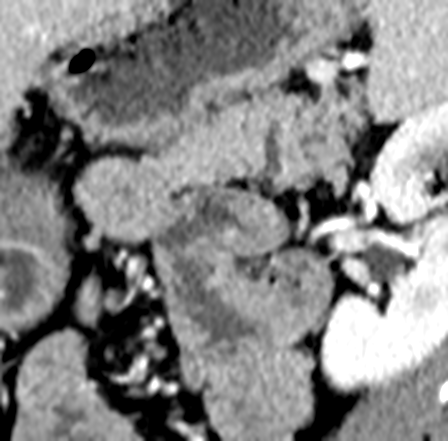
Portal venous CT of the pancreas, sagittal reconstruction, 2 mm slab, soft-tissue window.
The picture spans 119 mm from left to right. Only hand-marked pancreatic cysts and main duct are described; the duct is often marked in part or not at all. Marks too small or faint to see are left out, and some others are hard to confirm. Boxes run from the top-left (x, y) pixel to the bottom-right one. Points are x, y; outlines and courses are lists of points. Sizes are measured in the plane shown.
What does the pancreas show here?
There is a pancreatic cystic lesion, measuring about 4 mm on this plane. The main pancreatic duct is cut across, about 3 mm in diameter. Cyst: (271, 147). Main duct at (304, 141).